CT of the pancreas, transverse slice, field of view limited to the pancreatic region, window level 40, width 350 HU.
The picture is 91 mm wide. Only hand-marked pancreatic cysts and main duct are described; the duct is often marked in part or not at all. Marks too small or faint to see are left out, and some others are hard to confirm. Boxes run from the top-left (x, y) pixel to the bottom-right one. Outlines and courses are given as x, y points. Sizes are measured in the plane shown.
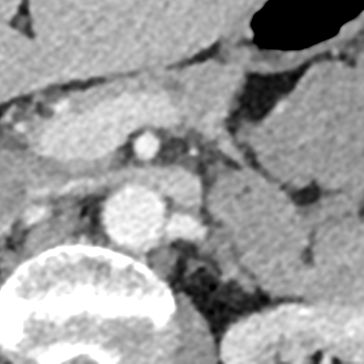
The main pancreatic duct is cut across, about 2 mm in diameter. Main duct: (172, 86).